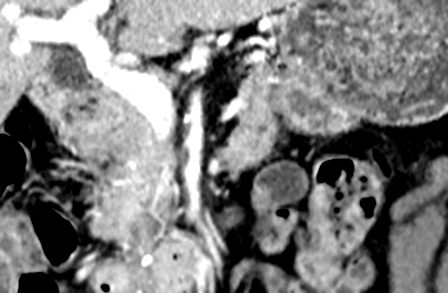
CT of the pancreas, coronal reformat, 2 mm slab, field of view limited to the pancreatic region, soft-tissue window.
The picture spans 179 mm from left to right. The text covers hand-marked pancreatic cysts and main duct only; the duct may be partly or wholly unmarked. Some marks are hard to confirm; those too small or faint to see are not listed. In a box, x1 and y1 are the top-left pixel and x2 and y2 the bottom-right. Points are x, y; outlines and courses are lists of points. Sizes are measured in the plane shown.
No pancreatic cyst is seen on this plane. The main duct is cut in two separate segments on this plane, about 3 mm in caliber. Position of the first duct segment: (115, 129). Second duct segment at (261, 128).